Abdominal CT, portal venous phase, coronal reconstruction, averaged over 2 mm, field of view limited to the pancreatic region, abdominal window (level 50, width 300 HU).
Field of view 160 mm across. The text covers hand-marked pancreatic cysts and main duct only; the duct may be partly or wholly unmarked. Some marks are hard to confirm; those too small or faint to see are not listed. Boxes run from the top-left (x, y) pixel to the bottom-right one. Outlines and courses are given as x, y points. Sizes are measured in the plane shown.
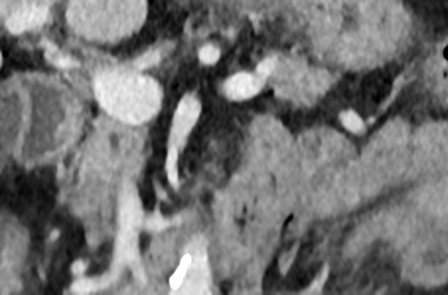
On this image: This plane does not pass through a cyst. The main pancreatic duct is cut across, about 3 mm in diameter. Main duct: (114, 140).
Impression: Main pancreatic duct up to about 3 mm in this view.